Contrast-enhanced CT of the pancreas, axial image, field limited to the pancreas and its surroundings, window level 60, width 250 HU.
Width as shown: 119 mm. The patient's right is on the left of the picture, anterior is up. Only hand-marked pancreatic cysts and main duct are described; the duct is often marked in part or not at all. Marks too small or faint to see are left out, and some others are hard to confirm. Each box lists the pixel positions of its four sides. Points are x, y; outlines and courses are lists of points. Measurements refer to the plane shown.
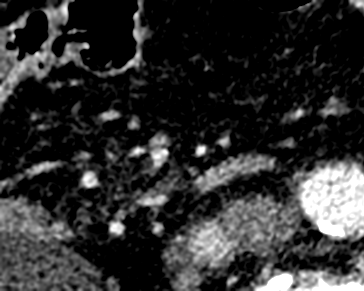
- Cysts: There is a pancreatic cystic lesion, measuring about 6 by 4 mm on this slice.
- Position: Cyst: left=105, top=142, right=122, bottom=156.
- Impression: Cystic lesion in the pancreas.